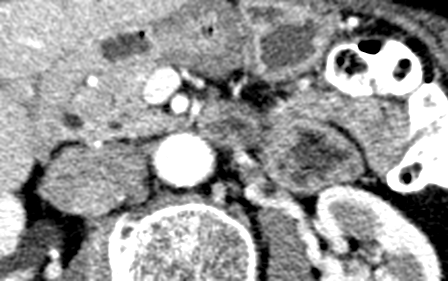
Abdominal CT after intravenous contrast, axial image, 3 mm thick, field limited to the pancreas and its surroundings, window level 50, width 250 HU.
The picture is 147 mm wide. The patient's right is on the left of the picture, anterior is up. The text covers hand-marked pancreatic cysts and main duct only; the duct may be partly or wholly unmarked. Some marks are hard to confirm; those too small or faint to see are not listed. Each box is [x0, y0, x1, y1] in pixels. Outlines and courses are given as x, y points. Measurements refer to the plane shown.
On this image: This slice does not pass through a cyst. The main pancreatic duct is cut across, about 3 mm in diameter. Position of the main duct: (115, 125).
Summary: Main duct up to about 3 mm wide where seen.